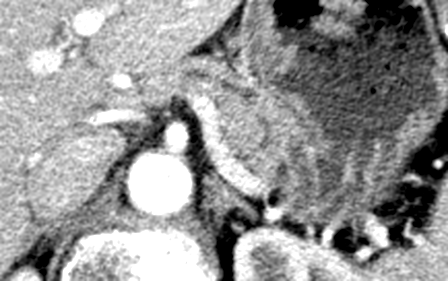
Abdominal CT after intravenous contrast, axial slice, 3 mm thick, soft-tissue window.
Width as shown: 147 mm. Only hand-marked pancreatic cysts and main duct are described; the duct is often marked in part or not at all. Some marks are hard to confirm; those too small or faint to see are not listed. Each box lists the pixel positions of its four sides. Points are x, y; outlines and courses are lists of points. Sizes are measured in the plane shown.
{"cysts": "This slice shows a cystic lesion in the pancreas, about 3 mm.", "measurements": "It comes within 1 mm of the main duct here.", "main duct": "The main duct is cut in four separate segments on this slice, about 3 mm in caliber.", "position": "Cyst at (247, 95). First duct segment: (193, 73). Course of the second duct segment: (224, 83) (238, 91). Position of the third duct segment: (266, 124). Fourth duct segment: (263, 144).", "impression": "Pancreatic cystic lesion. Main pancreatic duct up to about 3 mm in this view."}